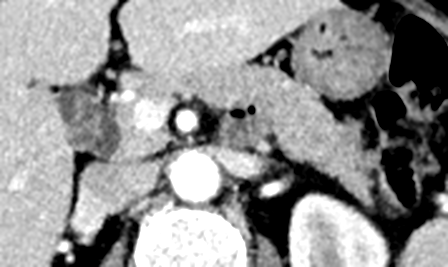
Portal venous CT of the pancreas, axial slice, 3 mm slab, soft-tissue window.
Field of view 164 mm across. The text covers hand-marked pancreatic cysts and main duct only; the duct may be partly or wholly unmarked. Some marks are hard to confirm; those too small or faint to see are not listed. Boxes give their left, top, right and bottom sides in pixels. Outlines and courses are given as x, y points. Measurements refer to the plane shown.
Description: No pancreatic cyst is seen on this slice. The main duct crosses this plane, about 2 mm wide. Position of the main duct: (318, 139).
IMPRESSION: Main duct up to about 2 mm wide where seen.